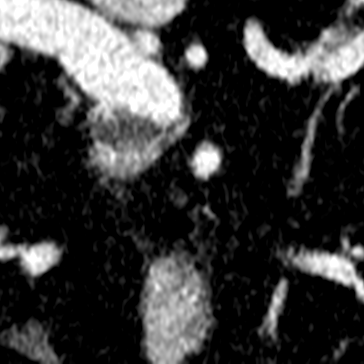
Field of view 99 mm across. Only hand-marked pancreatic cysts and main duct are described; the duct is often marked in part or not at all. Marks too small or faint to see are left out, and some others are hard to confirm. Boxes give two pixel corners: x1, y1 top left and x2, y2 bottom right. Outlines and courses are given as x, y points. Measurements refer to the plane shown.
CT of the pancreas, coronal reformat, 2 mm thick, abdominal window (level 50, width 300 HU).
On this image: This plane shows a cyst in the pancreas, about 16 by 11 mm. It measures about 0 HU. Cyst at x1=97 y1=113 x2=156 y2=152.
IMPRESSION: Pancreatic cyst.